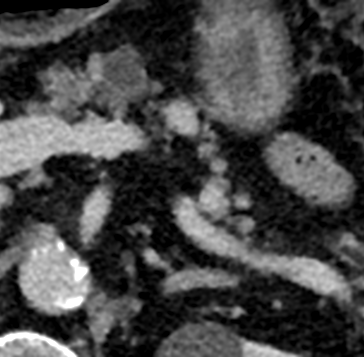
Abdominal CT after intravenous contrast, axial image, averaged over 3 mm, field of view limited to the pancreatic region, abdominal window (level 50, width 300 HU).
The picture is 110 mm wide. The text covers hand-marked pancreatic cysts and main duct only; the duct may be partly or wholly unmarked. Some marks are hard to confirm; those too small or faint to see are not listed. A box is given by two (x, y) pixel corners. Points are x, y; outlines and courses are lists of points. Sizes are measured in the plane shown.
Pancreatic cyst, about 13 x 12 mm in this plane. Its attenuation is about 0 HU. Outline of the cyst: (124, 46) (131, 47) (138, 53) (141, 59) (141, 76) (139, 81) (134, 85) (119, 87) (106, 80) (104, 63) (109, 55) (118, 48).